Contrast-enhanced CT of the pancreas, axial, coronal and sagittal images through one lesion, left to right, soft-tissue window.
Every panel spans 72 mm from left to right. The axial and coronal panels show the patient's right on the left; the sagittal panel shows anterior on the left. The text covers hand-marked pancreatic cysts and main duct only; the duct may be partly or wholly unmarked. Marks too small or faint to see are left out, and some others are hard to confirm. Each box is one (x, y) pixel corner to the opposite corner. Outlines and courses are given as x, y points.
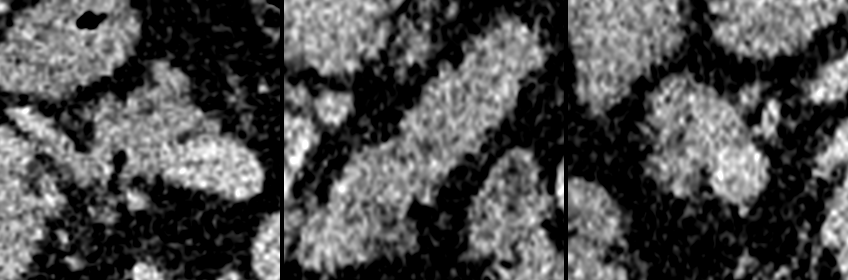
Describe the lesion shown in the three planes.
All three panels show a cystic lesion in the pancreas. Dimensions on these planes: 4 (transverse) x 3 (AP) x 5 (craniocaudal) mm. The panels also cut one other cystic lesion. Cyst on the axial panel at (148, 110). Cyst on the coronal panel at (427, 146). Cyst on the sagittal panel at (672, 129) to (684, 147).